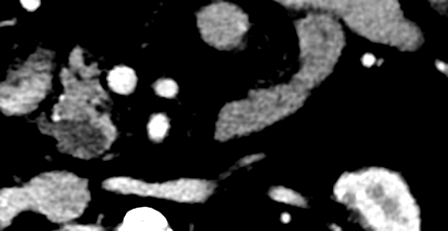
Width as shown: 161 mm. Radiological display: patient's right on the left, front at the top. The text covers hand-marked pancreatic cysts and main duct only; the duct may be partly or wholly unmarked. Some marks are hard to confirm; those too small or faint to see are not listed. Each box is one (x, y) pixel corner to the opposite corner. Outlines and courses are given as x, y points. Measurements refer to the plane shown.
Abdominal CT, portal venous phase, transverse slice, 3 mm slab, field limited to the pancreas and its surroundings, window level 70, width 220 HU.
FINDINGS: This slice shows a cystic lesion in the pancreas, about 18 by 12 mm. It measures about 15 HU. Cyst: (58, 118) to (104, 154).
Impression: Cystic lesion in the pancreas.